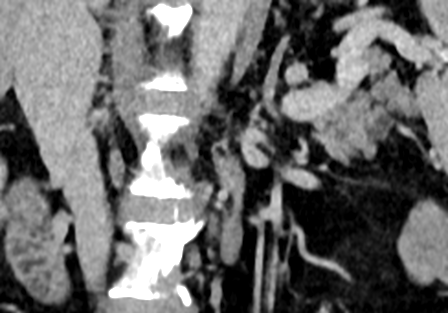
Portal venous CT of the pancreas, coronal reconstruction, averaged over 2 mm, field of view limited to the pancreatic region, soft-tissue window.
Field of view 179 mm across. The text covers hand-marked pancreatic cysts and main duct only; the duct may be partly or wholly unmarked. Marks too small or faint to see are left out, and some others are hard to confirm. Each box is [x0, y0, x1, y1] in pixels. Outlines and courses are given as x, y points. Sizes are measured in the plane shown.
Description: No pancreatic cyst is seen on this plane. The main duct crosses this plane, about 3 mm wide. Main duct at (342, 135).
Conclusion: Main pancreatic duct up to about 3 mm in this view.